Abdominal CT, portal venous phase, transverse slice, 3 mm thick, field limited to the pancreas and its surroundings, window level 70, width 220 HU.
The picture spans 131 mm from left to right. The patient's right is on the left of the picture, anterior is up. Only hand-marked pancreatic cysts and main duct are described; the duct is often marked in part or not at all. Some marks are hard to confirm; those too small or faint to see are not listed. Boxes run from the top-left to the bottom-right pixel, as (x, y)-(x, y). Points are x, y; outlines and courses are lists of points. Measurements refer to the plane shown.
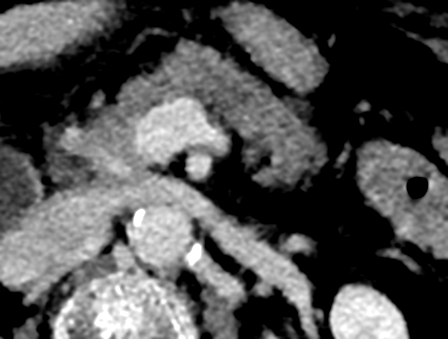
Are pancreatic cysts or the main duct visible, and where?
The main pancreatic duct is cut across, about 2 mm wide. Main duct at (163, 82).